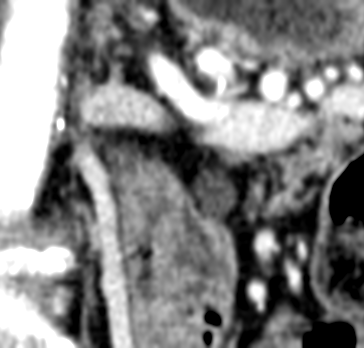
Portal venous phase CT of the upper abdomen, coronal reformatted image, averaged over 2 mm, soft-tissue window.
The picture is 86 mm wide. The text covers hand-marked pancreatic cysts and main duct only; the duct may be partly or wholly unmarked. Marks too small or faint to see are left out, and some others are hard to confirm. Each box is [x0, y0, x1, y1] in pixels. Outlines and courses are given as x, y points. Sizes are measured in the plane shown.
Pancreatic cystic lesion, about 11 by 8 mm in this plane. It measures about 5 HU. Outline of the cyst: 209,172 219,174 229,180 231,199 220,218 214,216 207,208 197,187 196,180.